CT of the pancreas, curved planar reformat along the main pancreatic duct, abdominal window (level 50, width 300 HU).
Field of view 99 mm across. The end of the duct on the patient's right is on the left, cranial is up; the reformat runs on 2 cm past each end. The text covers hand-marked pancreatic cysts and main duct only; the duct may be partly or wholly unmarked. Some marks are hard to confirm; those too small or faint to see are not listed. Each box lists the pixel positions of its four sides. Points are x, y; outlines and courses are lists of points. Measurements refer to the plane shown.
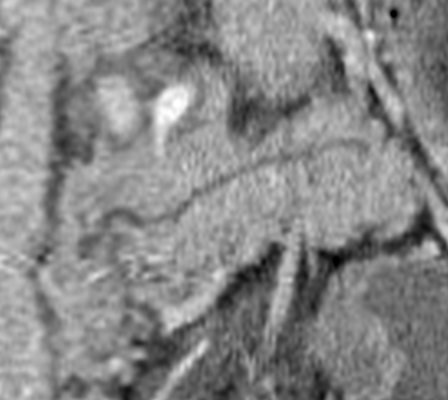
Description: The longest visible stretch of the main duct spans about 45 mm, with one further segment on this reformat; it is about 3 mm wide. The first duct segment runs through (87, 244) (113, 215) (154, 222) (178, 211) (210, 187) (242, 170). Course of the second duct segment: (260, 164) (296, 156) (319, 149) (359, 146).
IMPRESSION: Main pancreatic duct up to about 3 mm in this view.